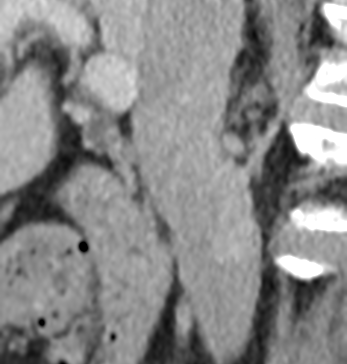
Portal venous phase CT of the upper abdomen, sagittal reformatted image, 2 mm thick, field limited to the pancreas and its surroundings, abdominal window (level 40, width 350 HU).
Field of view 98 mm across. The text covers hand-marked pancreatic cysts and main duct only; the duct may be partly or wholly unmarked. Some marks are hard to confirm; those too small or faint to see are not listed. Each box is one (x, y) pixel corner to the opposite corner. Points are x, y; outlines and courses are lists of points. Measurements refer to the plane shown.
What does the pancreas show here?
There is a pancreatic cyst, measuring about 4 mm on this plane. Cyst at (133, 249).